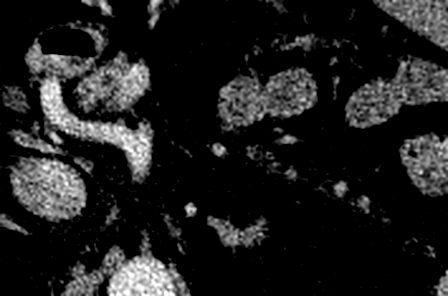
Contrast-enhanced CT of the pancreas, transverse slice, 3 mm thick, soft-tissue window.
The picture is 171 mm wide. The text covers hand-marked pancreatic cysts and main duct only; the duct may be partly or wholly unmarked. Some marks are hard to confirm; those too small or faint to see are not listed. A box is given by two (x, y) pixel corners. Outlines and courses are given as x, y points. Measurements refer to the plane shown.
Findings: No pancreatic cyst is seen on this slice. The main pancreatic duct is cut across, about 3 mm wide. Main duct: (107, 80).
Impression: Main pancreatic duct up to about 3 mm in this view.